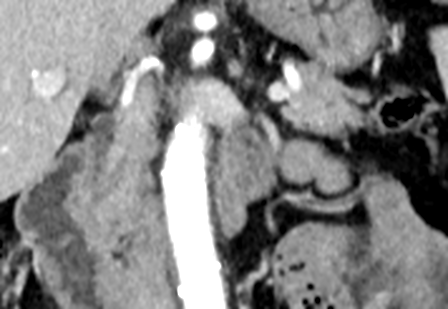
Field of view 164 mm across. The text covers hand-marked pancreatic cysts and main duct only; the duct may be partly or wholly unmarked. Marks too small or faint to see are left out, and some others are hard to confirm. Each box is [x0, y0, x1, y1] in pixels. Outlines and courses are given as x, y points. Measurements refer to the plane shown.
Abdominal CT, portal venous phase, coronal reconstruction, 3 mm thick, soft-tissue window.
This plane does not pass through a cyst. The main duct crosses this plane, about 2 mm wide. Position of the main duct: (330, 103).